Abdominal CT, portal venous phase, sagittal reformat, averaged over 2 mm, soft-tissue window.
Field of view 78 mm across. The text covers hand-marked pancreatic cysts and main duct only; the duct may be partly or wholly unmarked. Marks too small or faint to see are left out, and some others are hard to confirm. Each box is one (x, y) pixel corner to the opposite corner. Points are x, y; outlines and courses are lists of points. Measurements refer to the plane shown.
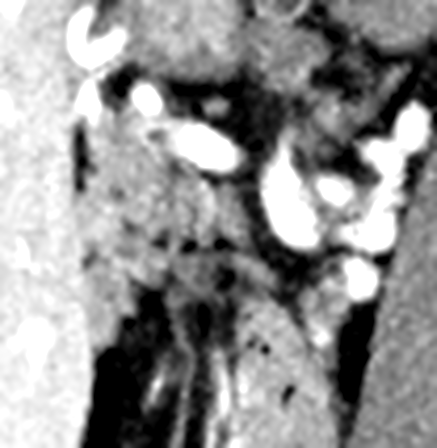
{"cysts": "Pancreatic cystic lesion, about 4 mm in this plane.", "main duct": "The main pancreatic duct is cut across, about 3 mm in diameter.", "position": "Cyst at (204, 279). Main duct: (116, 193).", "impression": "Cystic lesion in the pancreas. Main pancreatic duct up to about 3 mm in this view."}